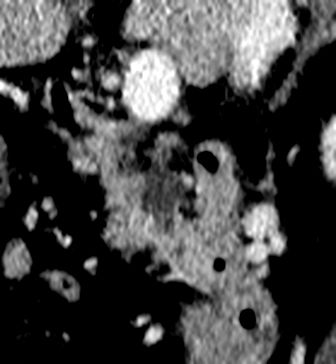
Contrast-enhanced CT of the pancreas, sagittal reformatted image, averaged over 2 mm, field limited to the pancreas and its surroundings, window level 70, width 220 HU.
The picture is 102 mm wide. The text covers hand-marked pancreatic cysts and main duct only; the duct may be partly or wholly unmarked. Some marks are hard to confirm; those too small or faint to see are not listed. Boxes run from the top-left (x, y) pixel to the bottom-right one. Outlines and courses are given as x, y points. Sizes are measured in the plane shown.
Description: This plane shows a cystic lesion in the pancreas, about 5 mm. Cyst at (113, 106) to (128, 120).
Summary: Cystic lesion in the pancreas.